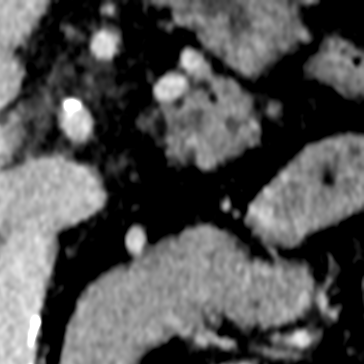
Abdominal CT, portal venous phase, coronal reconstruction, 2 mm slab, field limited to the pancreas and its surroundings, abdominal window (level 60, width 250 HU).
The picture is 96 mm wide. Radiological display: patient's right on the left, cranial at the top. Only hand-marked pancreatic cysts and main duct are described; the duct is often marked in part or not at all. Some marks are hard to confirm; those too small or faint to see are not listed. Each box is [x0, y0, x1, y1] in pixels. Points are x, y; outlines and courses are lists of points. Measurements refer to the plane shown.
Description: There is a pancreatic cystic lesion, measuring about 6 by 4 mm on this plane. Cyst: [225, 115, 240, 135].
IMPRESSION: 6 mm cystic lesion in the pancreas.